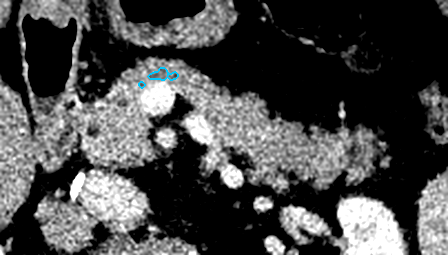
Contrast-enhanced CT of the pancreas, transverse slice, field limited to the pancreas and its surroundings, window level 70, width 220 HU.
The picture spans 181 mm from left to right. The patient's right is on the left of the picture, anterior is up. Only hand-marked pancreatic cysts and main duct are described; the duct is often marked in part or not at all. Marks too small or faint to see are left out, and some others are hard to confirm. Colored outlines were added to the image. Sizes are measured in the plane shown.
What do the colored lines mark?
The structure outlined in blue is the main pancreatic duct. The main pancreatic duct meets this plane in two places, about 4 mm in caliber.